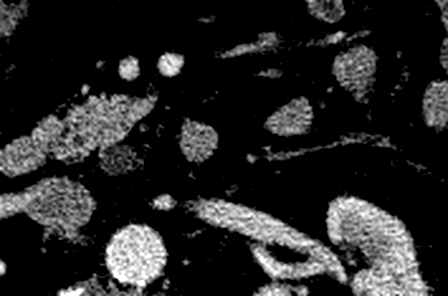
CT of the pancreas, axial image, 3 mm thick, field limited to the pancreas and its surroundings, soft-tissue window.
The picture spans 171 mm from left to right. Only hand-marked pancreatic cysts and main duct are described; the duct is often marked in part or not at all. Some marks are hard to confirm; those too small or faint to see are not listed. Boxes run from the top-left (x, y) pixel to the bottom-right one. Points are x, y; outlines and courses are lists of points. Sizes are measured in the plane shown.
A cyst is seen in the pancreas; it measures about 18 x 13 mm here. It measures about 5 HU. Position of the cyst: (99, 143) to (145, 176).